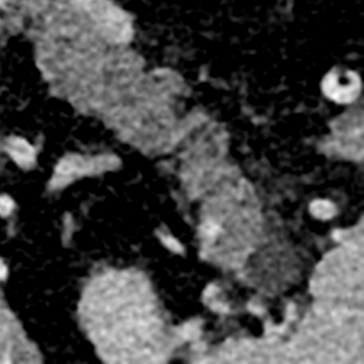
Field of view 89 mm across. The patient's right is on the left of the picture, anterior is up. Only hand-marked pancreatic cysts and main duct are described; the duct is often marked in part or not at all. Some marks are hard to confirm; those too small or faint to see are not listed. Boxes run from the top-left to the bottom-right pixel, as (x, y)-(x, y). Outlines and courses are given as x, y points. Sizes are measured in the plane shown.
Contrast-enhanced CT of the pancreas, axial slice, field limited to the pancreas and its surroundings, abdominal window (level 60, width 250 HU).
There is a pancreatic cyst, measuring about 14 by 12 mm on this slice. Its attenuation is about 5 HU. Cyst at (246, 243)-(298, 292).